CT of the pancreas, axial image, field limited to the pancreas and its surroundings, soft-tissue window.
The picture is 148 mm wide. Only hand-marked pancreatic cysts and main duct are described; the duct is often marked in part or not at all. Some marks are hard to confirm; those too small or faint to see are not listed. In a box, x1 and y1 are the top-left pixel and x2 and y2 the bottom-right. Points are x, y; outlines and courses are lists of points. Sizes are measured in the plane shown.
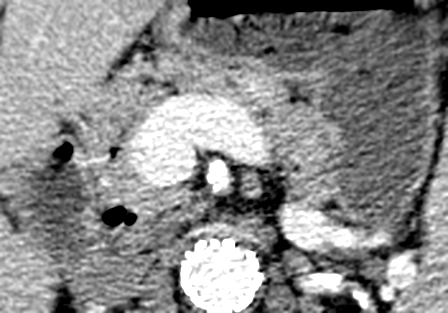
Description: A cyst is seen in the pancreas; it measures about 5 mm here. The main duct crosses this plane, about 3 mm wide. Cyst: x1=139 y1=74 x2=153 y2=85. Main duct: (232, 84).
Impression: 5 mm cyst in the pancreas. Main pancreatic duct up to about 3 mm in this view.